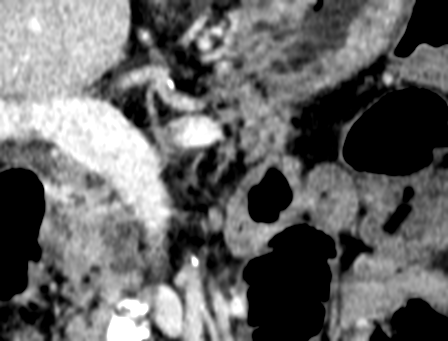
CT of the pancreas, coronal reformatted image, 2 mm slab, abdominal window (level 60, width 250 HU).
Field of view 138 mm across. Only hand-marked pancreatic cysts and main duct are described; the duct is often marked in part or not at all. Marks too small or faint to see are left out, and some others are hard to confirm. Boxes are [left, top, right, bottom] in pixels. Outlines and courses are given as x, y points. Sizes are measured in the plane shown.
Two pancreatic cystic lesions are seen on this plane. They are listed from left to right on the picture. The first measures about 7 x 5 mm. The second is about 10 x 7 mm. The main pancreatic duct is cut across, about 2 mm in caliber. First cyst: [83, 173, 103, 190]. Second cyst at [108, 226, 133, 255]. Main duct: (261, 121).